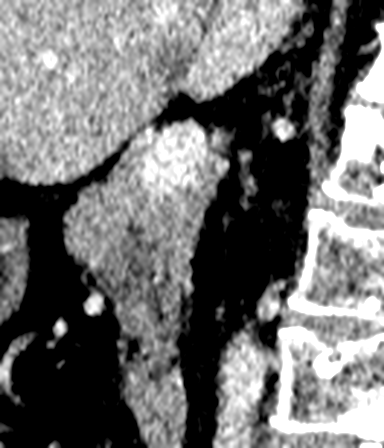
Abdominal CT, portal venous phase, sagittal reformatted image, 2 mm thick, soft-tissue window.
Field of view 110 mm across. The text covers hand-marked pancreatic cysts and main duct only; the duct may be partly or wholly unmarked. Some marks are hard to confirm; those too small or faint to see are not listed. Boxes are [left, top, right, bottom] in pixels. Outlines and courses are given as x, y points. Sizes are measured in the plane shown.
Pancreatic cystic lesion, about 5 mm in this plane. Cyst: [127, 221, 141, 237].